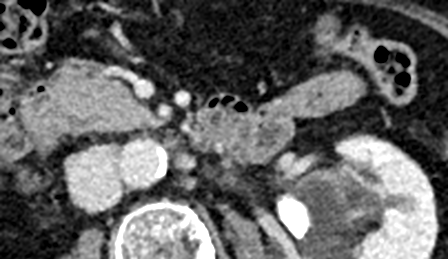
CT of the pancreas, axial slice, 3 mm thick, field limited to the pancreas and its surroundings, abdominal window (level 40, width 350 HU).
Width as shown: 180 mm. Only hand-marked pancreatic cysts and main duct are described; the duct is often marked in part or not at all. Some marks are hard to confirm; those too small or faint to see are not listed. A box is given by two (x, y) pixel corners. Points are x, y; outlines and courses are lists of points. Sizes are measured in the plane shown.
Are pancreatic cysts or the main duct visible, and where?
This slice does not pass through a cyst. The main pancreatic duct is cut across, about 4 mm wide. Main duct at (83, 122).